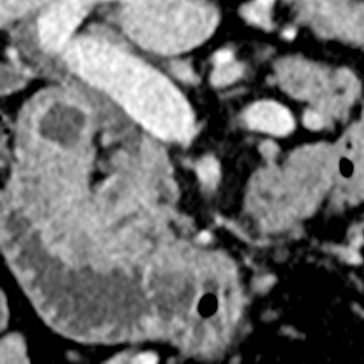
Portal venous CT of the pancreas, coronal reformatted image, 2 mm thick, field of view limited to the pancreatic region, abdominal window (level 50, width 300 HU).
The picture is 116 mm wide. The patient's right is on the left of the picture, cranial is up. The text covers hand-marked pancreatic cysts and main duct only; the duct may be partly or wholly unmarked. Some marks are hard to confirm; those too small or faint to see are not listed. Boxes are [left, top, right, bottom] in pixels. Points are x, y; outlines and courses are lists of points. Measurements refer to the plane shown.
On this image: A cyst is seen in the pancreas; it measures about 6 x 5 mm here. The main pancreatic duct meets this plane in two places, about 3 mm in caliber. Cyst: [125, 142, 140, 157]. Position of the first duct segment: (163, 190). Position of the second duct segment: (317, 82).
Summary: Cyst in the pancreas. Main duct up to about 3 mm wide where seen.